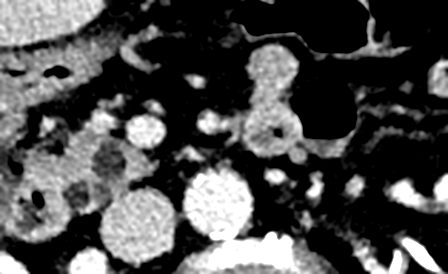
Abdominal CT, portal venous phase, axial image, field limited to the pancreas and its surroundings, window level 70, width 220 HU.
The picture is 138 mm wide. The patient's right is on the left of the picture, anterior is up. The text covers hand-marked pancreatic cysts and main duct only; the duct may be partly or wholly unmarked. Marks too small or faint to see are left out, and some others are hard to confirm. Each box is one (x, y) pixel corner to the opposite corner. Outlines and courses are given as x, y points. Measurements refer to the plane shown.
Description: There is a pancreatic cyst, measuring about 12 by 10 mm on this slice. It measures about 15 HU. Position of the cyst: (92, 141) to (125, 180).
Impression: Cyst in the pancreas.